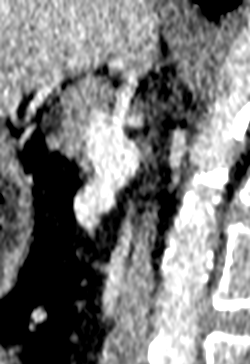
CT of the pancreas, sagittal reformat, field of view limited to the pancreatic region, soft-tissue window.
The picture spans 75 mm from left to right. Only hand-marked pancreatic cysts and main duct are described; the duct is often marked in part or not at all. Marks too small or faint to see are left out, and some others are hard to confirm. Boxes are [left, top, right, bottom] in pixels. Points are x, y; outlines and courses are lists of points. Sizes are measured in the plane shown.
On this image: This plane shows a cystic lesion in the pancreas, about 9 by 7 mm. It measures about 10 HU. The edge of the cyst runs through 58,106 62,108 64,118 61,132 55,135 45,128 41,121 47,113.
Conclusion: 9 mm cystic lesion in the pancreas.